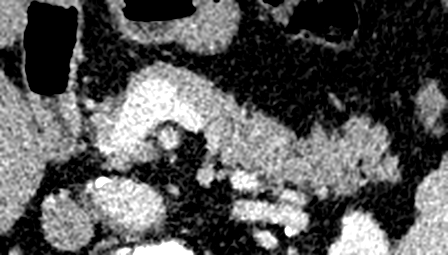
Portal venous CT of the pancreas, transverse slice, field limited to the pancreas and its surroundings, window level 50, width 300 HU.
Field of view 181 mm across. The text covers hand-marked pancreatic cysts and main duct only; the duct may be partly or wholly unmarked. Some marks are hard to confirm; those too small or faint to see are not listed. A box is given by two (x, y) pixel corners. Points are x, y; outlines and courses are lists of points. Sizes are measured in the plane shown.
On this image: The main pancreatic duct is cut across, about 2 mm wide. Position of the main duct: (229, 119).
Conclusion: Main pancreatic duct up to about 2 mm in this view.